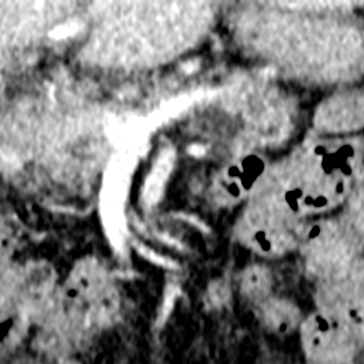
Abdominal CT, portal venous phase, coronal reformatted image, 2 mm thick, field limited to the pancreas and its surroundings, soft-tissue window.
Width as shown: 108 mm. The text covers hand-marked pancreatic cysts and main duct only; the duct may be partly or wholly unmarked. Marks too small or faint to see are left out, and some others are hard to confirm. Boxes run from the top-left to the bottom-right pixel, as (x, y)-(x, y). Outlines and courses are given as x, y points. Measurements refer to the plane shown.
{"cysts": "This plane shows two cysts in the pancreas. They are listed from left to right on the picture. The first measures about 10 x 7 mm. The second measures about 17 x 15 mm.", "measurements": "The attenuation of the second is about 10 HU; the surrounding tissue measures about 100 HU.", "main duct": "The main duct crosses this plane, about 2 mm wide.", "position": "The edge of the first cyst runs through (35, 155) (50, 169) (51, 176) (49, 179) (42, 176) (25, 178) (19, 175) (24, 162). The edge of the second cyst runs through (205, 105) (222, 110) (233, 117) (240, 116) (244, 119) (244, 126) (234, 139) (231, 156) (229, 157) (213, 158) (206, 155) (206, 135) (203, 131) (195, 129) (193, 122) (194, 112). Main duct at (82, 143).", "impression": "Two cystic lesions of the pancreas on this image. Main pancreatic duct up to about 2 mm in this view."}